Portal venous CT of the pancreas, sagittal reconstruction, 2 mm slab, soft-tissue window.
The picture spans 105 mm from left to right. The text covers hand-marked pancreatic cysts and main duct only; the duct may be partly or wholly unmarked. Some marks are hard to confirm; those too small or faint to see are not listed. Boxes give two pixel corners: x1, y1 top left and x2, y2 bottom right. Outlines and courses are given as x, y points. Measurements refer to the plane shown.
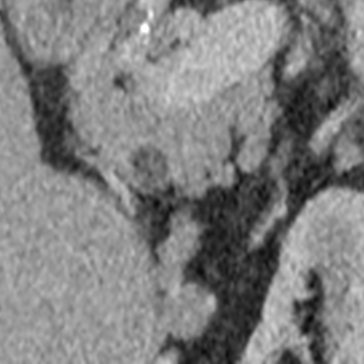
On this image: This plane shows a cystic lesion in the pancreas, about 12 x 10 mm. It measures about 10 HU. The edge of the cyst runs through 146,143 158,148 164,154 168,167 166,175 150,185 144,183 141,175 135,171 132,164 132,158 137,148.
Impression: Pancreatic cystic lesion.